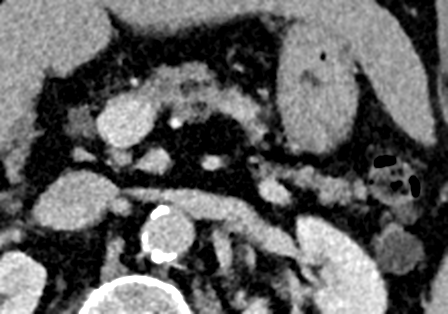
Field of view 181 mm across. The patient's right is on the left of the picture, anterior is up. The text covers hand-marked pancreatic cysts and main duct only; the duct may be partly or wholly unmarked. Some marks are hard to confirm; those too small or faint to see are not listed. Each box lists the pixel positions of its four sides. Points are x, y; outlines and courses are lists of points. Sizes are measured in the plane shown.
CT of the pancreas, axial image, averaged over 3 mm, field of view limited to the pancreatic region, window level 50, width 300 HU.
FINDINGS: A cyst is seen in the pancreas; it measures about 18 x 16 mm here. It measures about 0 HU. Outline of the cyst: (391, 231) (398, 231) (409, 235) (416, 239) (419, 243) (418, 260) (403, 270) (387, 270) (383, 268) (379, 263) (378, 252) (380, 249) (382, 238).
Conclusion: Pancreatic cyst.